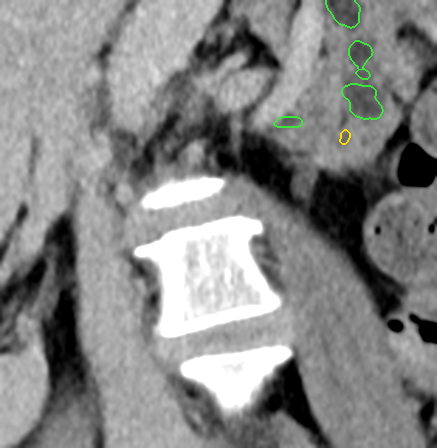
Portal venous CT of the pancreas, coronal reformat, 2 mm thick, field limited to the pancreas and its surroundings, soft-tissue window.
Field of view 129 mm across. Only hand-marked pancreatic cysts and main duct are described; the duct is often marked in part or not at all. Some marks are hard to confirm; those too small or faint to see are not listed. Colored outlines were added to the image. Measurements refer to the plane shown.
The structures outlined in green are cystic lesions of the pancreas. The structure outlined in yellow is the main pancreatic duct. This plane shows five cystic areas. They are listed from left to right, the upper first where one lies above another. The first measures about 8 x 2 mm. The second measures about 11 by 8 mm. The second is cut off by the edge of the picture. The third is about 8 x 6 mm. The fourth measures about 4 mm. The fifth measures about 13 by 9 mm. The third, fourth and fifth belong to a single lesion that the plane cuts more than once. The first lies about 13 mm from the main duct. The second measures about 5 HU. The fifth measures about 5 HU, against about 60 HU in the tissue around it. The main duct crosses this plane, about 3 mm wide.